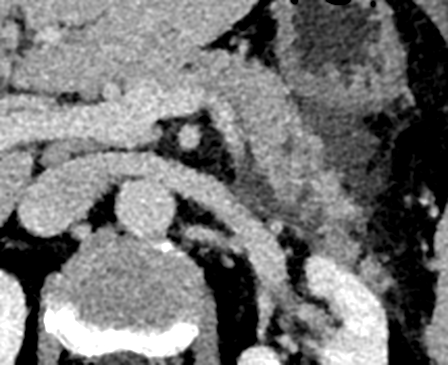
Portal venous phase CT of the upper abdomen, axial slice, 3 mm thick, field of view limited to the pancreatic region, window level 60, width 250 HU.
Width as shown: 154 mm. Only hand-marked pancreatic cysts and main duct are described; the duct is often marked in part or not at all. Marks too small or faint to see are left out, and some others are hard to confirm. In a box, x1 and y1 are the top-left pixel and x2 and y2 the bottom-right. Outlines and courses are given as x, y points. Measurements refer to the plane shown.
The main pancreatic duct meets this plane in three places, 2 to 4 mm in caliber. Position of the first duct segment: (188, 66). Second duct segment: (274, 119). Third duct segment at (288, 145).